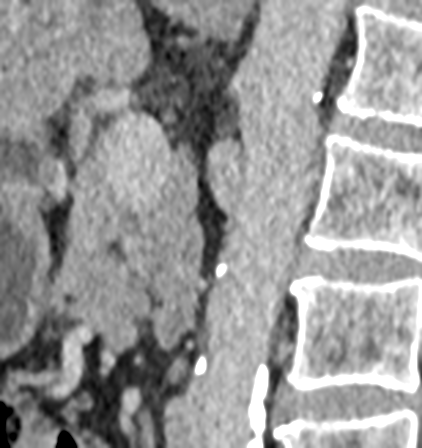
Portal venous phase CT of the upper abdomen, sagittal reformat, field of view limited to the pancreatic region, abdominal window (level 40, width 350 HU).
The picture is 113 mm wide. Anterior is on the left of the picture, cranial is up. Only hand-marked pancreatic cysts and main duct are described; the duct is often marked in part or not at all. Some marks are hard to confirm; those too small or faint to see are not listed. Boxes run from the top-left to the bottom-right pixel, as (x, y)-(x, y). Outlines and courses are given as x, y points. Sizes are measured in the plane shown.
- Main duct: The main duct crosses this plane, about 4 mm wide.
- Position: Main duct: (114, 249).
- Impression: Main duct up to about 4 mm wide where seen.